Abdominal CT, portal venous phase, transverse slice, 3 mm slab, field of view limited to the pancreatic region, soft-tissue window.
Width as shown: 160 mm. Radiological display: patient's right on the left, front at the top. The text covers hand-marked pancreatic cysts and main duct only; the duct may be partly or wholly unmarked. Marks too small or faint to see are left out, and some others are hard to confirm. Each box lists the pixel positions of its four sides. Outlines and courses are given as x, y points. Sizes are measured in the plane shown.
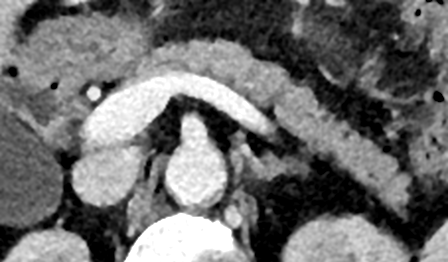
Description: This slice does not pass through a cyst. The main duct can be followed for about 7 mm on this slice, about 2 mm wide. The main duct runs through (160, 63) (168, 61).
IMPRESSION: Main duct up to about 2 mm wide where seen.